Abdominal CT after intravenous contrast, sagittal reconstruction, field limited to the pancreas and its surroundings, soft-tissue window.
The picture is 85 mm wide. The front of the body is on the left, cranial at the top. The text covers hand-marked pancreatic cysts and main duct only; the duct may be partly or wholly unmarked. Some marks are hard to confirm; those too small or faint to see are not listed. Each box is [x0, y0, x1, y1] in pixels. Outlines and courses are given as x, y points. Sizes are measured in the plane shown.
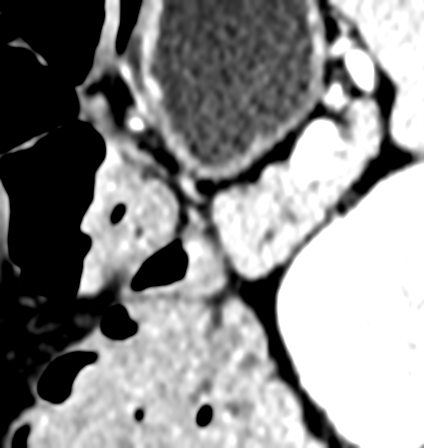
This plane does not pass through a cyst. The main duct is cut in two separate segments on this plane, about 3 mm in caliber. First duct segment at (269, 235). Second duct segment: (288, 214).